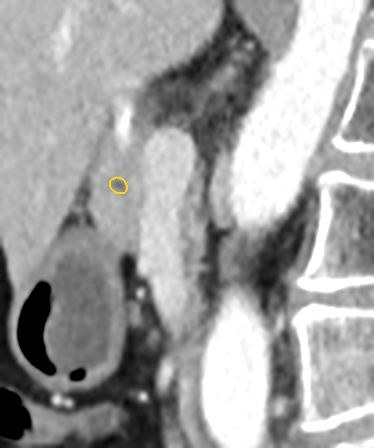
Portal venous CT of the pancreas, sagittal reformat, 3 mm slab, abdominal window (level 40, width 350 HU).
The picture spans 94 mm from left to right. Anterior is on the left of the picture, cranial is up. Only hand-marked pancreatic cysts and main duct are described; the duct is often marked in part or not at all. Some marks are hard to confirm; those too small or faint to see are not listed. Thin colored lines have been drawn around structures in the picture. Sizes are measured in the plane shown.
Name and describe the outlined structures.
The structure outlined in yellow is the main pancreatic duct. No pancreatic cyst is seen on this plane. The main pancreatic duct is cut across, about 3 mm wide.